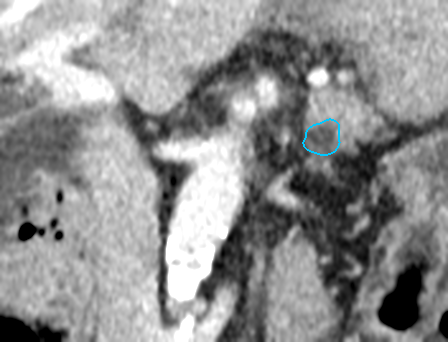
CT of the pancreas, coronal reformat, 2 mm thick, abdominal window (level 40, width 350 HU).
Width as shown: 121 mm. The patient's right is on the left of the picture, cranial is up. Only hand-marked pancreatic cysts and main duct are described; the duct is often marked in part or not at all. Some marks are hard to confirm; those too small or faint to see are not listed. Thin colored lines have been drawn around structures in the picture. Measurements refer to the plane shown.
Findings: The blue outline marks a pancreatic cyst. A cystic lesion is seen in the pancreas; it measures about 11 by 9 mm here. Its attenuation is about 0 HU.
Conclusion: Cystic lesion in the pancreas.